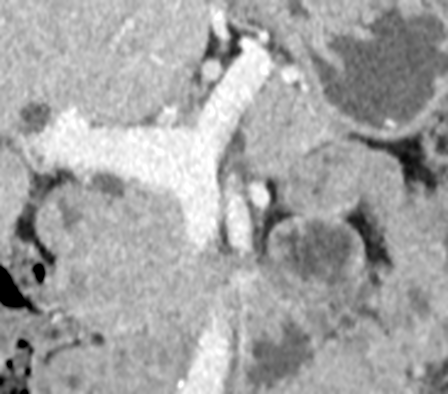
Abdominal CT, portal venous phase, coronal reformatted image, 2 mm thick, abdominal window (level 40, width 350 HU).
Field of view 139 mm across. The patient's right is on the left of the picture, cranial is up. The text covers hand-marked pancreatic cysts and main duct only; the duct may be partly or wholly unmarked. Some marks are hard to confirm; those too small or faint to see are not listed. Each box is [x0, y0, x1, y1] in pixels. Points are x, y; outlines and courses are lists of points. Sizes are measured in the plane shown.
FINDINGS: This plane shows a cyst in the pancreas, about 6 x 4 mm. Cyst at [71, 275, 83, 293].
Impression: Cyst in the pancreas.